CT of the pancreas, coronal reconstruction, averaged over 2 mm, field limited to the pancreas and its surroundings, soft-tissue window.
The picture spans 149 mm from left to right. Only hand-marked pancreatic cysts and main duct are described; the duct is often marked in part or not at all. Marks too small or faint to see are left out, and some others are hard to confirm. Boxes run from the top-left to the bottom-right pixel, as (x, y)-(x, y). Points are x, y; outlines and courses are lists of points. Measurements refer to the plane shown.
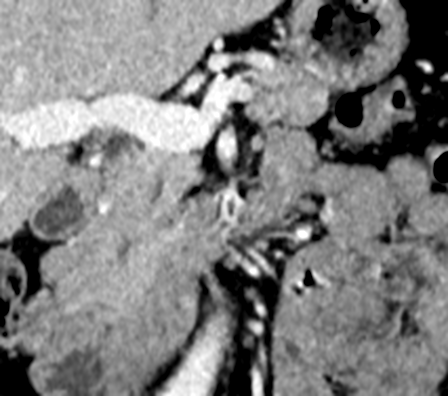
This plane does not pass through a cyst. The main pancreatic duct meets this plane in two places, 2 to 4 mm in diameter. First duct segment: (122, 253). Course of the second duct segment: (155, 197) (159, 183).